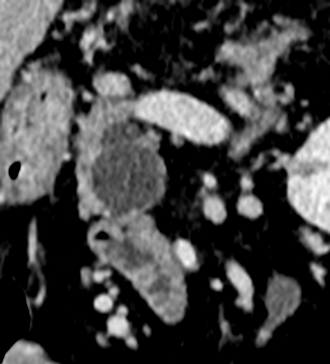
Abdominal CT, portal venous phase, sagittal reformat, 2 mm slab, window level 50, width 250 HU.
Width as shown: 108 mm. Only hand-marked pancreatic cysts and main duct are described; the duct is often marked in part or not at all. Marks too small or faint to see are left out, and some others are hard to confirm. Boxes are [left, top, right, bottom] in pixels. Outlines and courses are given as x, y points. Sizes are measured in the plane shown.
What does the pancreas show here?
This plane shows a cystic lesion in the pancreas, about 32 x 24 mm. Its attenuation is about 5 HU. The edge of the cyst runs through 118,122 128,124 134,132 138,133 140,136 140,143 147,147 156,157 159,168 164,176 165,186 160,196 151,200 146,206 133,208 126,214 115,218 112,216 110,209 97,197 92,188 92,167 100,152 100,141 107,126.